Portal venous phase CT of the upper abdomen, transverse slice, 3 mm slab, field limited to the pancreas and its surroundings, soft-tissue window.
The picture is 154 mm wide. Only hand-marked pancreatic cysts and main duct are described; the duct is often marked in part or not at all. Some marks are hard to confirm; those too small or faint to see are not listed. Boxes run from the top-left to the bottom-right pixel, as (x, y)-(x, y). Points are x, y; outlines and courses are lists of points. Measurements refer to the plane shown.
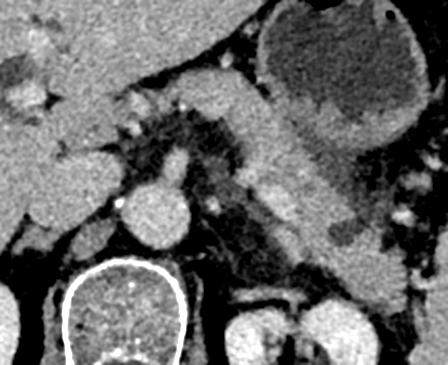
Pancreatic cystic lesion, about 12 by 8 mm in this plane. Its attenuation is about 5 HU. Outline of the cyst: (345, 220) (354, 220) (360, 230) (350, 243) (345, 245) (336, 245) (327, 238) (328, 228) (333, 223) (339, 223).